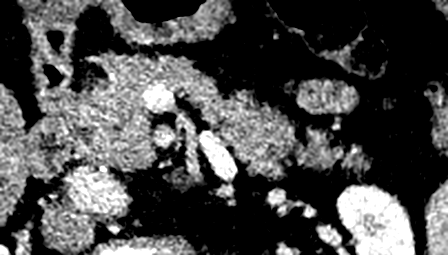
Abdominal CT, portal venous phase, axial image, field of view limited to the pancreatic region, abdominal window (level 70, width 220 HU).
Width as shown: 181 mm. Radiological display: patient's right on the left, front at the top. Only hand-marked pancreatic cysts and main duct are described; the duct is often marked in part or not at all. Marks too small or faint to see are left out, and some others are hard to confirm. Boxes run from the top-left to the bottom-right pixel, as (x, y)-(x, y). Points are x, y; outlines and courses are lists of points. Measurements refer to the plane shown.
The main pancreatic duct meets this plane in two places, about 4 mm in caliber. Position of the first duct segment: (117, 128). Second duct segment: (129, 117).